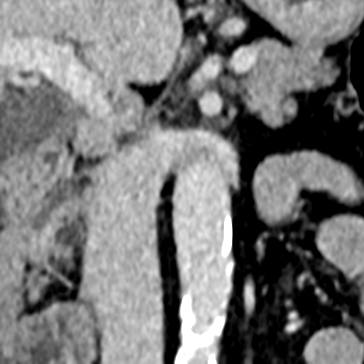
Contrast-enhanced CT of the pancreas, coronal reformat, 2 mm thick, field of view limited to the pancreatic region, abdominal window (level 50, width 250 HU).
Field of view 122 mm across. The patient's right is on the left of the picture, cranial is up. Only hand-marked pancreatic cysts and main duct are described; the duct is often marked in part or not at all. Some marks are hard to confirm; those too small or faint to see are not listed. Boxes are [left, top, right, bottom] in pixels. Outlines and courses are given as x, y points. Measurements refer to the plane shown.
FINDINGS: This plane shows a cyst in the pancreas, about 9 x 8 mm. Its attenuation is about 0 HU; the surrounding tissue measures about 55 HU. The edge of the cyst runs through 64,226 76,227 78,230 79,239 71,247 60,247 57,245 54,239 55,233.
Summary: 9 mm cyst in the pancreas.